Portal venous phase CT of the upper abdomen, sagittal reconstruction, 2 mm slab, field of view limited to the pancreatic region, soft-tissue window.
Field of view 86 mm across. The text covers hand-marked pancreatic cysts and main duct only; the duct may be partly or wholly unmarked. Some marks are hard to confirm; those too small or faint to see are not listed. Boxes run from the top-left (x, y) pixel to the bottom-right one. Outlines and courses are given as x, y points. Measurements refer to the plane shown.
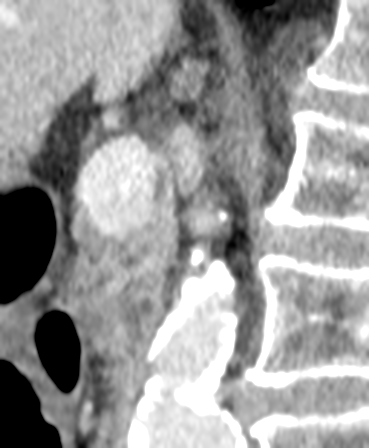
A cystic lesion is seen in the pancreas; it measures about 8 by 4 mm here. Position of the cyst: (127, 301) to (149, 331).